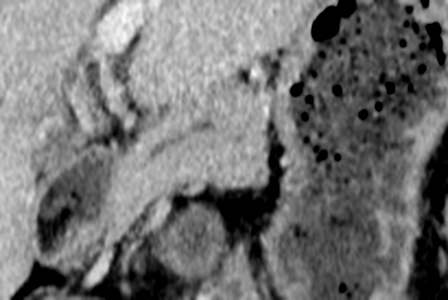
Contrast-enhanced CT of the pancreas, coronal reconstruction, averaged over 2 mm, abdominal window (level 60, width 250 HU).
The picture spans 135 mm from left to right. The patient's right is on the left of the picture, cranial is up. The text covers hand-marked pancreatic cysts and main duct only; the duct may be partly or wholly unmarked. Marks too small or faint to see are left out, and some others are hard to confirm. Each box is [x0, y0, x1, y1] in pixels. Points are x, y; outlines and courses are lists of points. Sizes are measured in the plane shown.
- Main duct: The main pancreatic duct meets this plane in three places, about 3 mm wide.
- Position: The first duct segment runs through 153,154 179,136. Second duct segment at (204, 124). Position of the third duct segment: (237, 139).
- Impression: Main pancreatic duct up to about 3 mm in this view.